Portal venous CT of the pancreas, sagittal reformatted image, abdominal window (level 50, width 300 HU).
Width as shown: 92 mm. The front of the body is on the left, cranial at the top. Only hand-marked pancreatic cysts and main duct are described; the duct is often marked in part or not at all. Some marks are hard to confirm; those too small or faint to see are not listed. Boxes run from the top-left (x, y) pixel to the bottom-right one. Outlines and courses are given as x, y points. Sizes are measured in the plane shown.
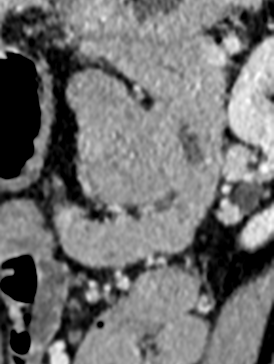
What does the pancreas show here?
Pancreatic cystic lesion, about 14 by 6 mm in this plane. Its attenuation is about 15 HU. It lies about 15 mm from the main duct. A 12 mm stretch of the main pancreatic duct lies in the plane, about 3 mm wide. Outline of the cyst: 182,124 185,124 196,136 195,142 201,152 201,157 196,164 190,164 183,156 182,144 178,137 178,131. Course of the main duct: 159,62 180,75.